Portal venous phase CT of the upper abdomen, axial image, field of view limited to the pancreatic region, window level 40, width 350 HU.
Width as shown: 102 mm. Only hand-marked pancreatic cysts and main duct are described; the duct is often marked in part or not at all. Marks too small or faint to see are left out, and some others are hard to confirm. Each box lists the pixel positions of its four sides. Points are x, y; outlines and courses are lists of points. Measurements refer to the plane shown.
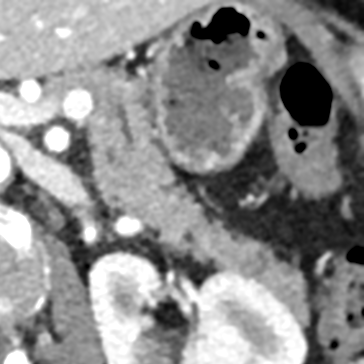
Description: This slice shows a cyst in the pancreas, about 4 mm. The distance from it to the main pancreatic duct is about 4 mm. The main duct can be followed for about 14 mm on this slice, about 3 mm in diameter. Cyst at (109, 154). The main duct runs through (120, 109) (130, 146).
Summary: 4 mm cyst in the pancreas. Main duct up to about 3 mm wide where seen.